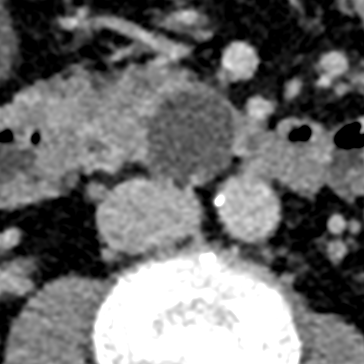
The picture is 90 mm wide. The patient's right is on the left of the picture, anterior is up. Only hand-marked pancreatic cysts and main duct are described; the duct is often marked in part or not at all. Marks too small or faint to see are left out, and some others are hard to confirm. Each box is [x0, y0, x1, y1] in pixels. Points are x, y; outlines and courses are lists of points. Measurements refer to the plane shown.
Abdominal CT, portal venous phase, transverse slice, 3 mm thick, window level 50, width 300 HU.
Pancreatic cystic lesion, about 2.5 x 2.3 cm in this plane. Its attenuation is about 10 HU. Cyst at [140, 92, 235, 185].